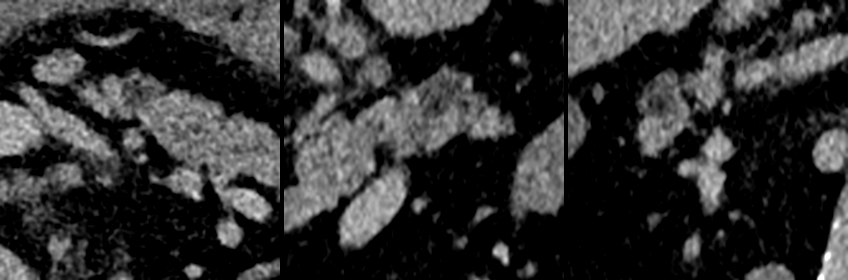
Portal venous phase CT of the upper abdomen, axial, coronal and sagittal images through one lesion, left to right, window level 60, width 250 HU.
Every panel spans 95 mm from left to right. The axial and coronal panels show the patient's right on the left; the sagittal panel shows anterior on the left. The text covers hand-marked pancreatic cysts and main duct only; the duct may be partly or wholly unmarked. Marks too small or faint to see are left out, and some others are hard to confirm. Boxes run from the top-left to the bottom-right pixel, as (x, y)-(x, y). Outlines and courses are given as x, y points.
All three panels show a cyst in the pancreas. Dimensions on these planes: 14 (transverse) x 10 (AP) x 16 (craniocaudal) mm. Measured obliquely, it reaches about 19 mm. Its attenuation is about 0 HU. Position of the cyst on the axial panel: (121, 79)-(156, 108). Position of the cyst on the coronal panel: (419, 81)-(460, 126). Position of the cyst on the sagittal panel: (647, 86)-(676, 118).